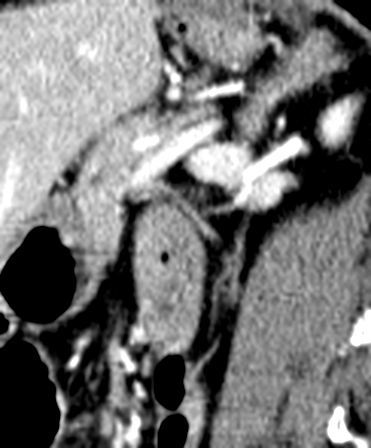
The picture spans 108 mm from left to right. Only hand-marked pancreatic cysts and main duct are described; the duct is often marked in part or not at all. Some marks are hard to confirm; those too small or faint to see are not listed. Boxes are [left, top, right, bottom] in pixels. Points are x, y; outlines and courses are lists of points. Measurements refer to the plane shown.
Abdominal CT, portal venous phase, sagittal reconstruction, 3 mm slab, field of view limited to the pancreatic region, abdominal window (level 50, width 250 HU).
This plane does not pass through a cyst. The main pancreatic duct is cut across, about 2 mm wide. Position of the main duct: (96, 179).